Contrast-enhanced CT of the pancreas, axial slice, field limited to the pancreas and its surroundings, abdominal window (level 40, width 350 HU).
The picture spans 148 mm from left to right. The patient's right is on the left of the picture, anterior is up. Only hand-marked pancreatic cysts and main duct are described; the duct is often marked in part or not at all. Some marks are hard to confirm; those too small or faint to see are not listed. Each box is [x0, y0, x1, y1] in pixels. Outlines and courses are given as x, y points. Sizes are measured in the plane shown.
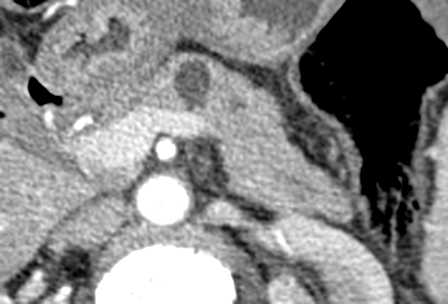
- Cysts: This slice shows a cystic lesion in the pancreas, about 17 by 12 mm.
- Measurements: Its attenuation is about 10 HU.
- Main duct: The main duct is cut in three separate segments on this slice, about 3 mm wide.
- Position: Outline of the cyst: 193,60 198,60 206,66 209,73 209,87 203,106 196,106 190,109 176,91 174,79 178,67 183,63. First duct segment at (134, 101). Second duct segment at (278, 175). Position of the third duct segment: (291, 180).
- Impression: Pancreatic cystic lesion. Main duct up to about 3 mm wide where seen.